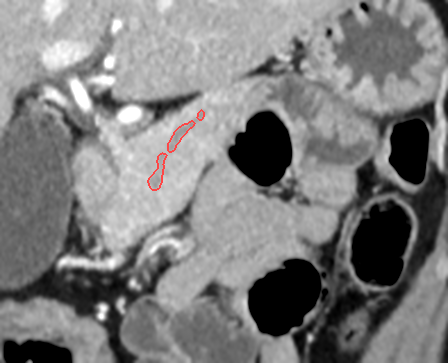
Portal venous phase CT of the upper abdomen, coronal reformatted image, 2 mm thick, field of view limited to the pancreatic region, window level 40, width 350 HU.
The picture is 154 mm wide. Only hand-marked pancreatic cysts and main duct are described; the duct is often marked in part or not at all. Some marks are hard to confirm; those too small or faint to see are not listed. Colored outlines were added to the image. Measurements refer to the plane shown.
The structure outlined in red is the main pancreatic duct. This plane does not pass through a cyst. The main duct is cut in three separate segments on this plane, about 3 mm wide.